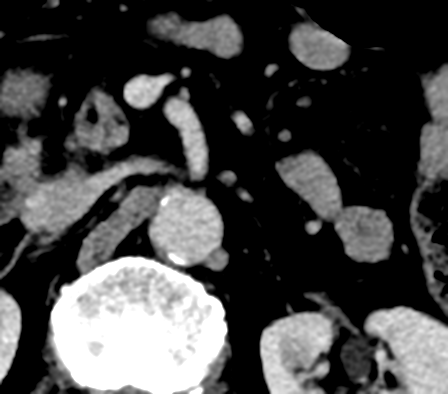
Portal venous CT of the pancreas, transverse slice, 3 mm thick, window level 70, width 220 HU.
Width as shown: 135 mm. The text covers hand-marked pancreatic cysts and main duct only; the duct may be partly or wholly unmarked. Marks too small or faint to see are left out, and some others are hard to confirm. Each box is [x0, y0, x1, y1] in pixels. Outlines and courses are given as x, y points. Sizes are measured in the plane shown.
- Cysts: There is a pancreatic cyst, measuring about 7 x 5 mm on this slice.
- Position: Cyst at [84, 103, 98, 126].
- Impression: Cyst in the pancreas.